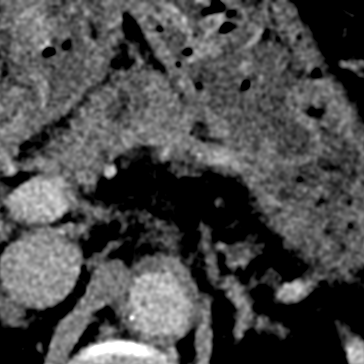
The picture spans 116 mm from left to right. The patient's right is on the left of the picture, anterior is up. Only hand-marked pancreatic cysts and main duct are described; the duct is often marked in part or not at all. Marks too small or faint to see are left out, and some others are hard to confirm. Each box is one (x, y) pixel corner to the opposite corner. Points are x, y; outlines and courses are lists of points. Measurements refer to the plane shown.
Portal venous phase CT of the upper abdomen, axial image, averaged over 3 mm, field of view limited to the pancreatic region, window level 70, width 220 HU.
{"cysts": "There is a pancreatic cyst, measuring about 16 x 10 mm on this slice.", "position": "The edge of the cyst runs through 132,84 141,84 143,86 147,105 141,112 134,113 128,119 128,126 124,127 119,123 108,119 105,112 108,103 121,87 126,87 133,95 137,95 141,98 143,97.", "impression": "Pancreatic cyst."}